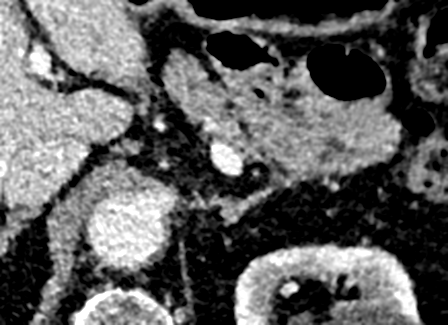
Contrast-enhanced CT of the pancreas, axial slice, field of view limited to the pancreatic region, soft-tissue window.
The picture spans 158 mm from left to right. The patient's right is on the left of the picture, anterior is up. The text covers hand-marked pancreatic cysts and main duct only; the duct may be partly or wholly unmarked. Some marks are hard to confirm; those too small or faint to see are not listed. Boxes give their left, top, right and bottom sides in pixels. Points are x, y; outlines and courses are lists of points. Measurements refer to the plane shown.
- Cysts: No pancreatic cyst is seen on this slice.
- Main duct: The main duct crosses this plane, about 3 mm in caliber.
- Position: Main duct at (191, 86).
- Impression: Main pancreatic duct up to about 3 mm in this view.